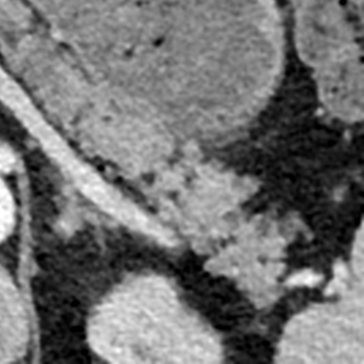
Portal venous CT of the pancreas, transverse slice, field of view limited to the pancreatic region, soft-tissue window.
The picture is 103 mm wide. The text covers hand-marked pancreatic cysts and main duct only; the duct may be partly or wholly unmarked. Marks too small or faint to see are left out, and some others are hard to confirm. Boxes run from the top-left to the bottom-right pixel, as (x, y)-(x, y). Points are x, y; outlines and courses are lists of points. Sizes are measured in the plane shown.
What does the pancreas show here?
This slice shows a cyst in the pancreas, about 5 mm. Cyst: (284, 227).